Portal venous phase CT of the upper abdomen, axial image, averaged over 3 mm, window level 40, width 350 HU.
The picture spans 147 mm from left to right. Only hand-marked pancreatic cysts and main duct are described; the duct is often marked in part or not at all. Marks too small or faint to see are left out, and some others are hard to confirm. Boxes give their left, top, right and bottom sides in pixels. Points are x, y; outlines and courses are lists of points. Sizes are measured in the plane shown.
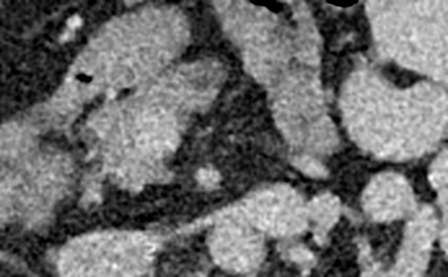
There is a pancreatic cystic lesion, measuring about 9 by 8 mm on this slice. Position of the cyst: left=189, top=64, right=216, bottom=88.